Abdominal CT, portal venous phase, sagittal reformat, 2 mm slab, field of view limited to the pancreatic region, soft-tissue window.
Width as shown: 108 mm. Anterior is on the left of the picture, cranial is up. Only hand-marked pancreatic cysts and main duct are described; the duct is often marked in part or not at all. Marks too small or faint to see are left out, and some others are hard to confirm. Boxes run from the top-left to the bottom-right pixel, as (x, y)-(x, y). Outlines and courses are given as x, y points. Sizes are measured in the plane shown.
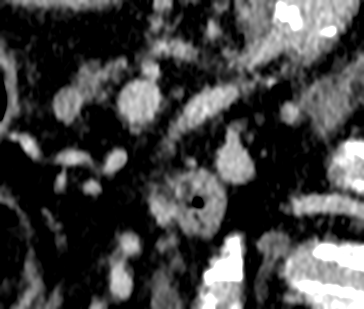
On this image: There is a pancreatic cystic lesion, measuring about 15 x 10 mm on this plane. It is cut off by the edge of the picture. Outline of the cyst: (169, 263) (177, 263) (180, 267) (175, 274) (175, 278) (177, 283) (176, 290) (184, 300) (182, 308) (156, 308) (158, 292) (154, 287) (154, 281) (165, 273) (166, 266).
IMPRESSION: Pancreatic cystic lesion.